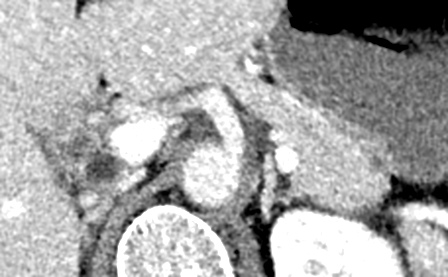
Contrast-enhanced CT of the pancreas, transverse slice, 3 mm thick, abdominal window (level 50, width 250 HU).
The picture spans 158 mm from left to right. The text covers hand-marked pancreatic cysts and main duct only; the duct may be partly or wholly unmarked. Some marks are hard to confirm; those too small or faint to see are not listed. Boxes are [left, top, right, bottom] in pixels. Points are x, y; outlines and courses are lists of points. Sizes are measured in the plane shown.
{"cysts": "No pancreatic cyst is seen on this slice.", "main duct": "The main pancreatic duct runs in this plane for about 7 mm, about 2 mm in diameter.", "position": "Course of the main duct: 307,128 315,135.", "impression": "Main pancreatic duct up to about 2 mm in this view."}